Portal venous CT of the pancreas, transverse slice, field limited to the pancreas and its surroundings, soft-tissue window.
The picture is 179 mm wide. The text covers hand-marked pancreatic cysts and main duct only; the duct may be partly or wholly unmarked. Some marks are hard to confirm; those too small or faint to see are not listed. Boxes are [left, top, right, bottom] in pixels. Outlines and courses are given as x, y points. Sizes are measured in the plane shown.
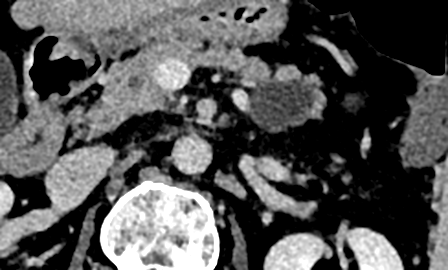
There are two pancreatic cystic lesions in view. They are listed from left to right on the picture. The first is about 5 mm. The second is about 2.6 x 1.8 cm. The second measures about 5 HU. First cyst at (132, 82). Second cyst at [249, 79, 314, 128].